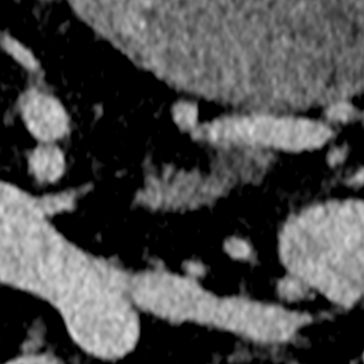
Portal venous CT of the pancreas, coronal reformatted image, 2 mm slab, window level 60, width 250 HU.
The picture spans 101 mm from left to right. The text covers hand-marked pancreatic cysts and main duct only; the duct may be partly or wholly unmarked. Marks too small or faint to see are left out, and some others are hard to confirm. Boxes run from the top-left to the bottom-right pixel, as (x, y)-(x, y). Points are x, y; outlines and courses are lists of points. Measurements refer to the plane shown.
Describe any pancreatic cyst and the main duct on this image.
There is a pancreatic cyst, measuring about 18 x 9 mm on this plane. Position of the cyst: (211, 152)-(273, 183).